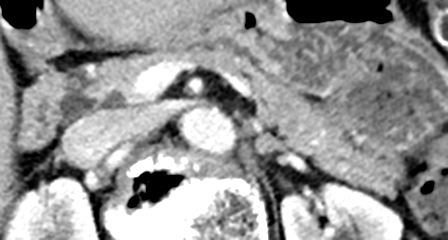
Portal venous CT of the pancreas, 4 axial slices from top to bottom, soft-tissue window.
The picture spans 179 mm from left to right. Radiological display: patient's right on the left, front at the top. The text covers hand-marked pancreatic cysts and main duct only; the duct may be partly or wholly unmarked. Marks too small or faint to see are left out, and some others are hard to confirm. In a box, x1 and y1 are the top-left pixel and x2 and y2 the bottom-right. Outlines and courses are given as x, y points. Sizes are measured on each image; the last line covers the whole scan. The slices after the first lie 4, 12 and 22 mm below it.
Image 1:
This slice shows a cystic lesion in the pancreas, about 9 x 6 mm. It measures about 35 HU, against about 130 HU in the tissue around it. The main duct crosses this plane, about 2 mm wide. Position of the cyst: x1=102 y1=92 x2=124 y2=107. Main duct at (341, 158).
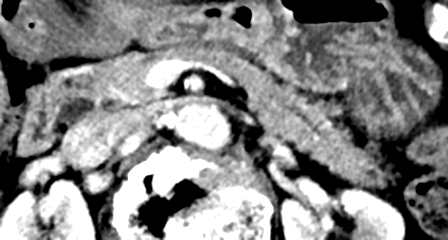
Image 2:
The main duct can be followed for about 20 mm on this slice, about 3 mm in caliber. Course of the main duct: 290,108 307,121 324,136.
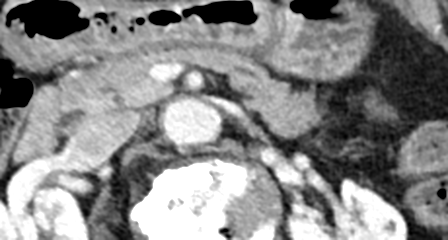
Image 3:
This slice does not pass through a cyst. The main pancreatic duct runs in this plane for about 11 mm, about 3 mm in caliber. The main duct runs through 234,67 252,74.
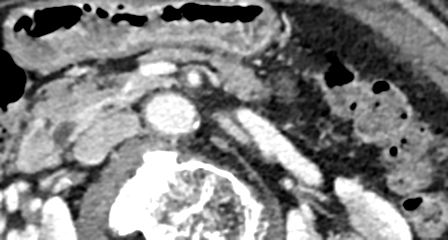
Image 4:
Pancreatic cystic lesion, about 4 mm in this plane. Position of the cyst: (48, 123).
Impression: Largest pancreatic cystic lesion up to 12 mm. Main pancreatic duct up to about 3 mm.